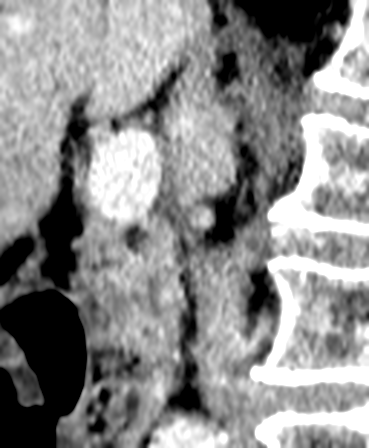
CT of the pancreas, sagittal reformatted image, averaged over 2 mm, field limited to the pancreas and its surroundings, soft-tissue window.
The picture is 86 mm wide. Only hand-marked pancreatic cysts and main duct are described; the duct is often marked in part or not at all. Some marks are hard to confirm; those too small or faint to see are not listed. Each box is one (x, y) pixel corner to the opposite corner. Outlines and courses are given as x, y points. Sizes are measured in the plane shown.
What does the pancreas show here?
There is a pancreatic cyst, measuring about 7 by 5 mm on this plane. Cyst at (124, 225) to (146, 253).